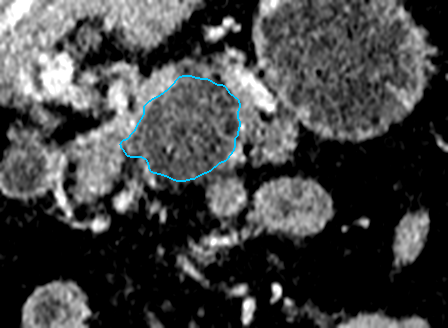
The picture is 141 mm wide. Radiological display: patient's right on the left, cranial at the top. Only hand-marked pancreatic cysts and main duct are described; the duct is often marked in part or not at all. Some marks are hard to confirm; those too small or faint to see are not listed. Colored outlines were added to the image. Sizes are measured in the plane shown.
Portal venous phase CT of the upper abdomen, coronal reformat, 2 mm thick, field of view limited to the pancreatic region, soft-tissue window.
The structure outlined in blue is a cystic lesion of the pancreas. A cyst is seen in the pancreas; it measures about 3.9 x 3.0 cm here. It measures about 15 HU.